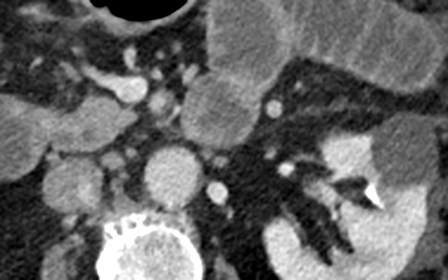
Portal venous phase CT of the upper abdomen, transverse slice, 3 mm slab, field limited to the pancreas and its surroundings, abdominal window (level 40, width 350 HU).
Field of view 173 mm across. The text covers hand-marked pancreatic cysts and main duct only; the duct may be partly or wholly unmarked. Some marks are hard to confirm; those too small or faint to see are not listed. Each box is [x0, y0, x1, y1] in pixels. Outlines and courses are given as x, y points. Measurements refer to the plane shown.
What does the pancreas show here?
No pancreatic cyst is seen on this slice. The main pancreatic duct is cut across, about 4 mm in diameter. Position of the main duct: (86, 135).